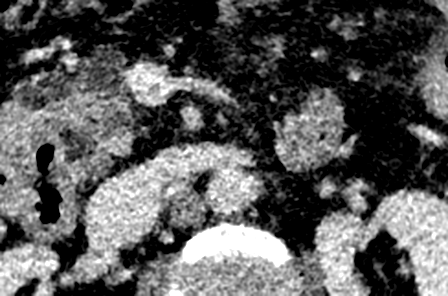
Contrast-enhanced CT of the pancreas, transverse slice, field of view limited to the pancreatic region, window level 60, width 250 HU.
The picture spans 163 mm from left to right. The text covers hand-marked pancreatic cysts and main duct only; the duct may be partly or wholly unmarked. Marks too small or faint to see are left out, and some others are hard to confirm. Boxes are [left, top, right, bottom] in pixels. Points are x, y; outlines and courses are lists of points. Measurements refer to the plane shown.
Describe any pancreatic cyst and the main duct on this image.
This slice shows four cystic areas. They are listed from left to right on the picture. The first is about 20 x 10 mm. The second measures about 1.5 x 1.4 cm. The third measures about 2.0 x 1.5 cm. The fourth measures about 11 x 6 mm. The second and fourth belong to a single lesion that the plane cuts more than once. The attenuation of the first is about 5 HU. The attenuation of the second is about 5 HU; the surrounding tissue measures about 70 HU. The third measures about 5 HU. First area: [17, 74, 70, 111]. Second area: [60, 126, 96, 161]. Third area: [83, 48, 123, 95]. Position of the fourth area: [103, 112, 129, 134].